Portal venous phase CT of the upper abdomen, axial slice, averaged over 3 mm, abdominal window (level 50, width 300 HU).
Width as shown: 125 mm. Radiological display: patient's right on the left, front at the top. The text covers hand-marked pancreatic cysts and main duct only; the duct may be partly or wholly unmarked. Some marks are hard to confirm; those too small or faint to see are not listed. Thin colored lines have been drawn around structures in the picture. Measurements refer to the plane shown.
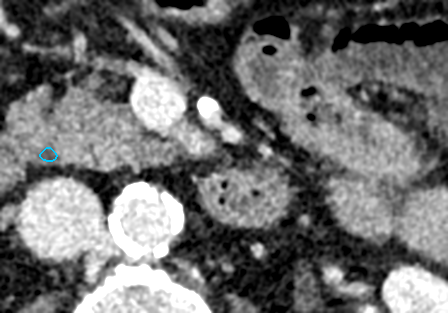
The structure outlined in blue is a cystic lesion of the pancreas. A cyst is seen in the pancreas; it measures about 4 mm here.